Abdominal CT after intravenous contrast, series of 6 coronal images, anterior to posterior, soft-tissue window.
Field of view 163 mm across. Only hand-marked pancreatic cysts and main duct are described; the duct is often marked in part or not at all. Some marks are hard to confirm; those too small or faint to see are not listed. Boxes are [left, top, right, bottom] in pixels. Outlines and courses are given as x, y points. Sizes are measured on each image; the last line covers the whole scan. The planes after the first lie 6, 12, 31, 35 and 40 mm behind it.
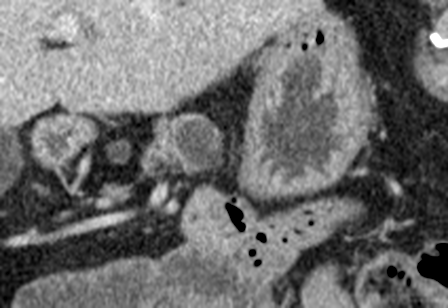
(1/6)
Pancreatic cystic lesion, about 1.7 x 1.4 cm in this plane. Its attenuation is about 10 HU. Cyst: [173, 121, 217, 163].
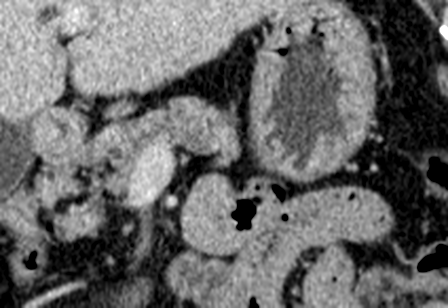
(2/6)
There is a pancreatic cystic lesion, measuring about 7 by 5 mm on this plane. Position of the cyst: [186, 131, 201, 144].
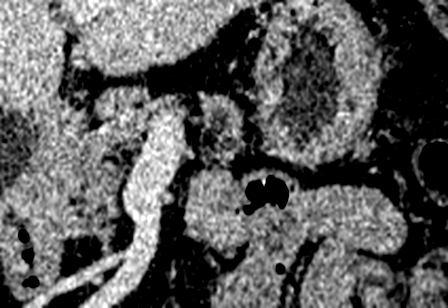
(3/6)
There is a pancreatic cystic lesion, measuring about 17 x 7 mm on this plane. Outline of the cyst: 216,107 222,108 228,117 227,119 229,125 225,133 231,137 236,144 235,147 230,150 222,147 222,135 213,130 211,127 210,120 212,111.
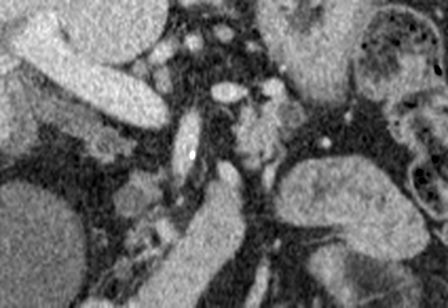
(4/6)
A cystic lesion is seen in the pancreas; it measures about 11 by 8 mm here. Cyst: [277, 101, 302, 127].
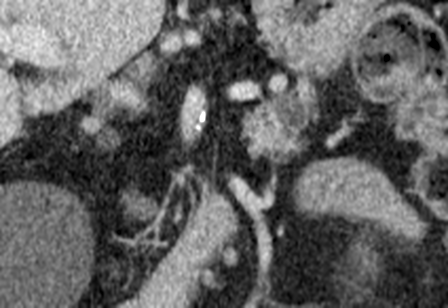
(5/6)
A cystic lesion is seen in the pancreas; it measures about 1.8 x 1.1 cm here. Cyst: [272, 90, 305, 137].
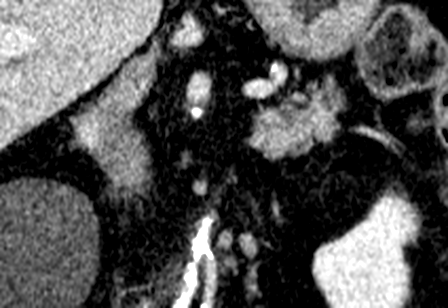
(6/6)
This plane shows a cystic lesion in the pancreas, about 7 by 6 mm. Cyst at [278, 106, 296, 121].
Summary: The largest cystic lesion measures up to 18 mm.